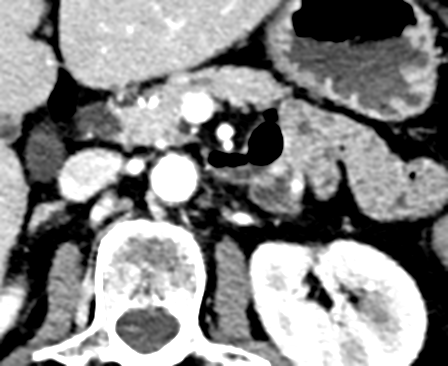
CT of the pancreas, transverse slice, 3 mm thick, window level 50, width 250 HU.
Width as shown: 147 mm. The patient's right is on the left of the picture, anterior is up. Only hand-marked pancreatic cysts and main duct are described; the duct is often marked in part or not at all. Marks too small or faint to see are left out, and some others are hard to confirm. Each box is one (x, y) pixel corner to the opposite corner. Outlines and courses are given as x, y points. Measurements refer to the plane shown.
The main duct can be followed for about 8 mm on this slice, about 2 mm in diameter. The main duct runs through 192,82 207,80.